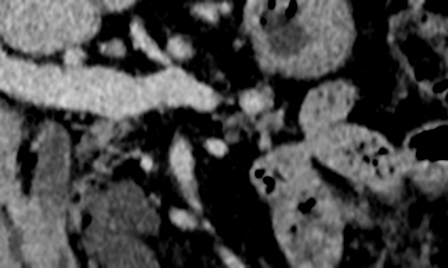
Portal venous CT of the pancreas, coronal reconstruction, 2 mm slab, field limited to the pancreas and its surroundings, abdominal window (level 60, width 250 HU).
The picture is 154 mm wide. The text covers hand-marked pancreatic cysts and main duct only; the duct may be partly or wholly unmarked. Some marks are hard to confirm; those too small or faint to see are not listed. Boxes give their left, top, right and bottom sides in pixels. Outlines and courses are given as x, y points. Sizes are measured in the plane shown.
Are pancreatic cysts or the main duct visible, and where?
Pancreatic cystic lesion, about 3.7 x 2.4 cm in this plane. It is cut off by the edge of the picture. It measures about 5 HU. Cyst at left=81, top=183, right=157, bottom=267.